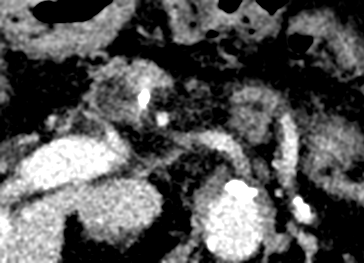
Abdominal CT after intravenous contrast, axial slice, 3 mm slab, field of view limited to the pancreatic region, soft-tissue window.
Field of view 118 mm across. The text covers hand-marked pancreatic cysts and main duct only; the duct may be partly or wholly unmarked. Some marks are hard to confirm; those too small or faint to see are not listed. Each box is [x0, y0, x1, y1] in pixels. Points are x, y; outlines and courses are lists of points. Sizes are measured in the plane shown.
Pancreatic cyst, about 14 by 13 mm in this plane. Its attenuation is about 10 HU; the surrounding tissue measures about 65 HU. Cyst: [95, 75, 136, 115].